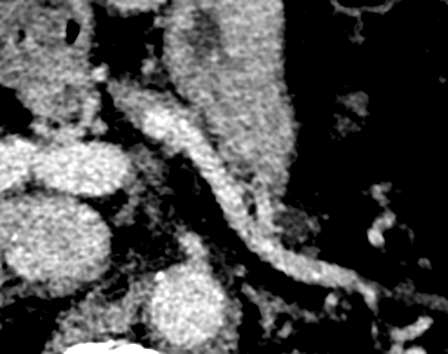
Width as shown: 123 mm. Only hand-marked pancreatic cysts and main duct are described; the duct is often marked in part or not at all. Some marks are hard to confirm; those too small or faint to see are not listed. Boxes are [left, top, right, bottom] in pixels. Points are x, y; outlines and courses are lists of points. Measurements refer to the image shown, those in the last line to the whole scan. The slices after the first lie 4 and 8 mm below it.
CT of the pancreas, series of 3 axial images, cranial to caudal, soft-tissue window.
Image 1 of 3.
There is a pancreatic cyst, measuring about 9 by 6 mm on this slice. Cyst at [274, 209, 304, 232].
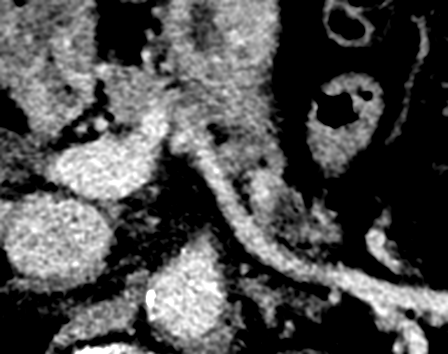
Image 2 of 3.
A cyst is seen in the pancreas; it measures about 1.2 x 1.0 cm here. It measures about 5 HU. Cyst: [271, 191, 312, 231].
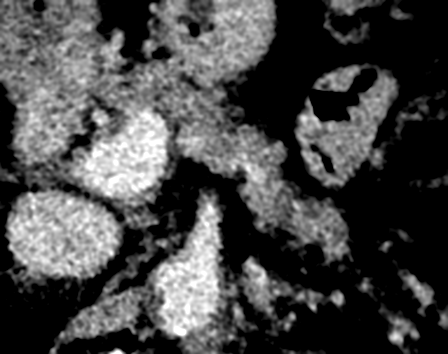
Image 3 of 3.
There is a pancreatic cyst, measuring about 11 by 5 mm on this slice. Position of the cyst: [276, 188, 294, 227].
IMPRESSION: One cyst in the pancreas, 16 mm.